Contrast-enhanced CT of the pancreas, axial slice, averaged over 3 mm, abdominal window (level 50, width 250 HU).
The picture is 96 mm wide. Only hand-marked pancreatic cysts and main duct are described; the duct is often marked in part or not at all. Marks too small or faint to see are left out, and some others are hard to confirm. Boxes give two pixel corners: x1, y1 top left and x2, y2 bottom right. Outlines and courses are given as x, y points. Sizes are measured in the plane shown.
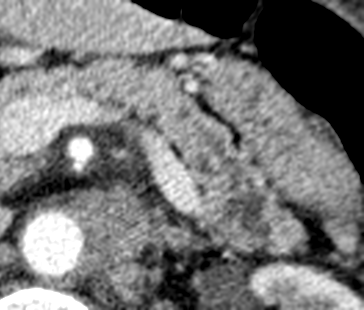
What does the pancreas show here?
This slice shows three cystic areas. They are listed from left to right on the picture. The first is about 6 x 3 mm. The second measures about 6 by 3 mm. The third is about 17 x 12 mm. The second and third belong to a single lesion that the plane cuts more than once. The second and third are under 3 mm apart and together measure about 21 x 13 mm. The attenuation of the third is about 15 HU; the surrounding tissue measures about 65 HU. The main duct crosses this plane, about 2 mm wide. Position of the first area: x1=200 y1=131 x2=218 y2=147. Position of the second area: x1=230 y1=169 x2=241 y2=190. The edge of the third area runs through 248,181 265,195 265,206 262,215 270,226 268,242 245,229 237,221 222,220 225,203 235,195 245,194. Main duct at (24, 89).